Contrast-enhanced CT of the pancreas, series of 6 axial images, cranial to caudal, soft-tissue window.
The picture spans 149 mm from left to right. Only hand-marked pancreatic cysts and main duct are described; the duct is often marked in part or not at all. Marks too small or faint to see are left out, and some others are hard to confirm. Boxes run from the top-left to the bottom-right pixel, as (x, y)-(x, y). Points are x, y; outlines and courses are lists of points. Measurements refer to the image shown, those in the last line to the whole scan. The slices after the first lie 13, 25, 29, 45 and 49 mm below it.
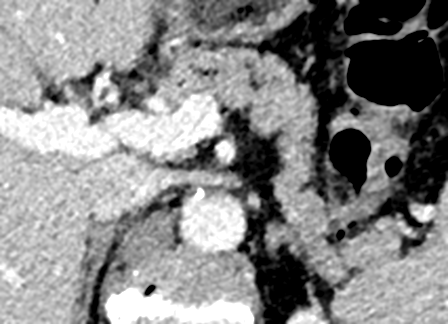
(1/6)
A cyst is seen in the pancreas; it measures about 6 x 3 mm here. Cyst at (197, 69)-(215, 76).
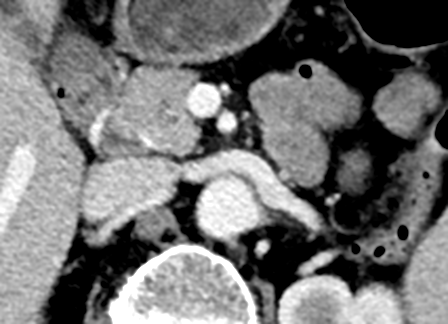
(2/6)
This slice does not pass through a cyst. The main pancreatic duct meets this plane in two places, about 3 mm wide. First duct segment: (164, 103). Second duct segment at (159, 114).
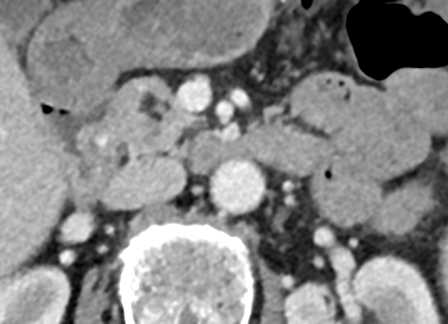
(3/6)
One pancreatic cyst appears as two separate parts on this slice. From left to right on the picture: The first measures about 10 by 7 mm. The second measures about 3 mm. The main duct crosses this plane, about 2 mm in diameter. First part: (139, 93)-(160, 120). Second part at (166, 105). Position of the main duct: (156, 132).
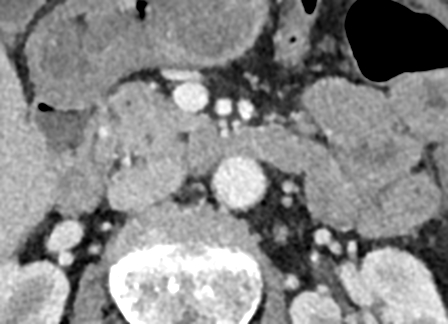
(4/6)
The main pancreatic duct is cut across, about 2 mm in diameter. Position of the main duct: (148, 138).
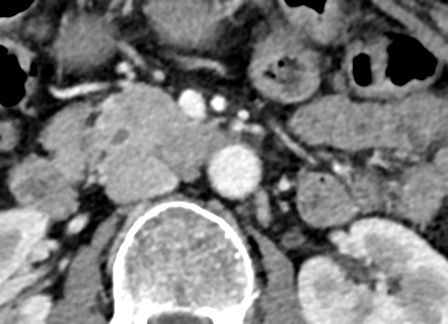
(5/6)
This slice does not pass through a cyst. The main pancreatic duct is cut across, about 4 mm in caliber. Main duct: (121, 135).
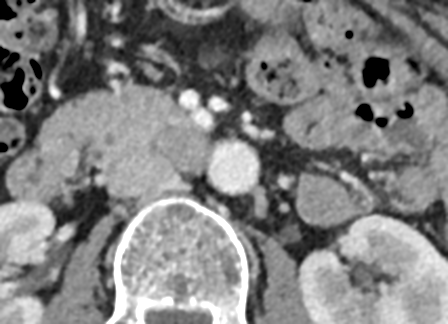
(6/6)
No pancreatic cyst is seen on this slice. The main pancreatic duct is cut across, about 4 mm in caliber. Main duct at (109, 139).
Conclusion: Two cystic lesions of the pancreas, the largest 11 mm. The main duct measures up to about 4 mm.